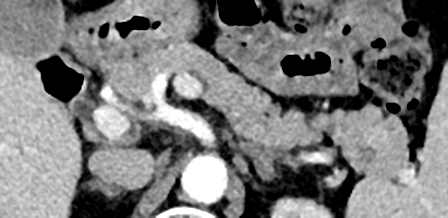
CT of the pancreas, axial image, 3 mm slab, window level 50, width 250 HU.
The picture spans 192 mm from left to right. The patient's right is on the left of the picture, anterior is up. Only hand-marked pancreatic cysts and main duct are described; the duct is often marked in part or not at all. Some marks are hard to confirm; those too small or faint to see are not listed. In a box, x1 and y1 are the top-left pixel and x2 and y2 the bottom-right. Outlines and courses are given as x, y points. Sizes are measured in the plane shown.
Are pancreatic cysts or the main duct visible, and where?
This slice does not pass through a cyst. A 6 mm stretch of the main pancreatic duct lies in the plane, about 2 mm wide. Course of the main duct: 261,120 266,124.